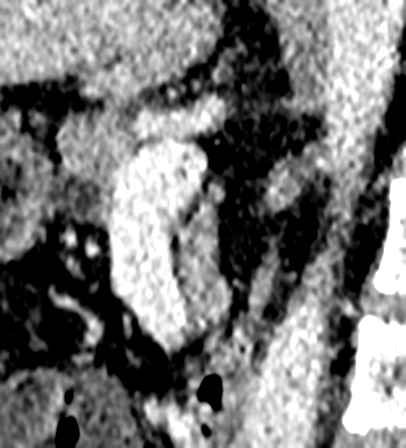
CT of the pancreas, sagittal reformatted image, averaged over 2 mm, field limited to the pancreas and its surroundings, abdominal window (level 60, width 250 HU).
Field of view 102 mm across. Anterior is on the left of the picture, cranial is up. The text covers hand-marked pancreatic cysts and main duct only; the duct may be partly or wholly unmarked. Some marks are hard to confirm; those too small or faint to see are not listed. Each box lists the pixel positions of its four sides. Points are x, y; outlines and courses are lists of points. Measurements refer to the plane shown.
- Cysts: There is a pancreatic cystic lesion, measuring about 12 by 11 mm on this plane.
- Measurements: Its attenuation is about 10 HU.
- Position: Position of the cyst: left=53, top=174, right=98, bottom=215.
- Impression: Cystic lesion in the pancreas.